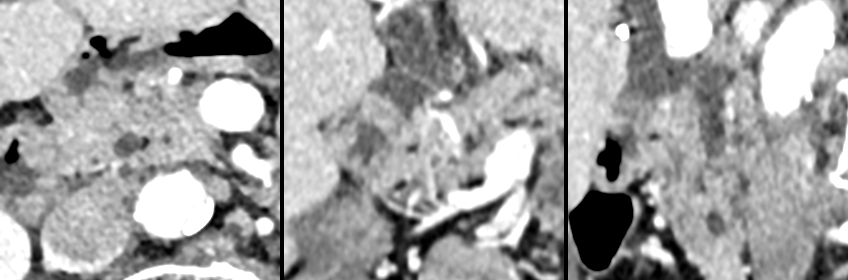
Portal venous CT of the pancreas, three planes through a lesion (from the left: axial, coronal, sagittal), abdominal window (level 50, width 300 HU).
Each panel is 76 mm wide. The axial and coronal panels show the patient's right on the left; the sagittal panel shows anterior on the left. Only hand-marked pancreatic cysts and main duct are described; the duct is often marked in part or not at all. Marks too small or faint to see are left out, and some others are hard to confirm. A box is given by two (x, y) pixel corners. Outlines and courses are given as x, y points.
Description: The three planes cross in a pancreatic cyst. Dimensions on these planes: 4 (transverse) x 3 (AP) x 4 (craniocaudal) mm. The main pancreatic duct is visible on the coronal and sagittal panels, 2 to 5 mm in diameter. Cyst on the axial panel: (128, 85). Position of the cyst on the coronal panel: (412, 147). Position of the cyst on the sagittal panel: (653, 136).
Impression: 4 mm cyst in the pancreas.